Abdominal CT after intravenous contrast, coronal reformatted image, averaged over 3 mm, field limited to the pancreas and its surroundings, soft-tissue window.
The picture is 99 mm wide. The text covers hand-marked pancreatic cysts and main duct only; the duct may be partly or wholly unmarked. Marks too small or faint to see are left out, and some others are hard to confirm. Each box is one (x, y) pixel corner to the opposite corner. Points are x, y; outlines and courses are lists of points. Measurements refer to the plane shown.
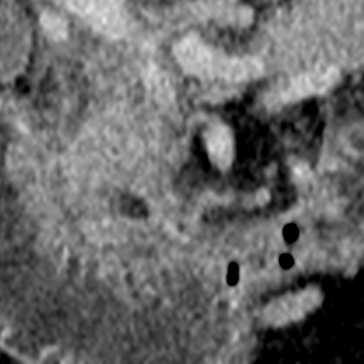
Description: Pancreatic cyst, about 9 x 6 mm in this plane. Cyst: (121, 190) to (147, 216).
IMPRESSION: 9 mm cyst in the pancreas.